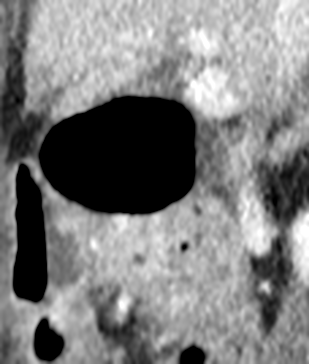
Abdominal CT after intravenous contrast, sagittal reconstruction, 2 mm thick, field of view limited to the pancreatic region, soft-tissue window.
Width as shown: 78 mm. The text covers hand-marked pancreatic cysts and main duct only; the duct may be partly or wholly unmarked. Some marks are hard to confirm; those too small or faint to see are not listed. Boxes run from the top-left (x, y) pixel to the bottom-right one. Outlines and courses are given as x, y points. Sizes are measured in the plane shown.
FINDINGS: This plane shows a cyst in the pancreas, about 4 mm. Cyst at (138, 259).
Impression: Cyst in the pancreas.